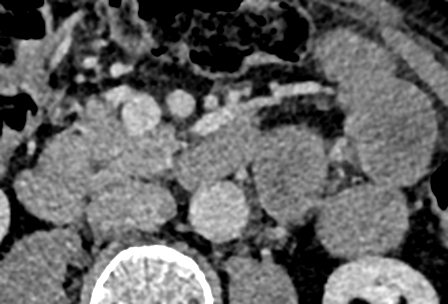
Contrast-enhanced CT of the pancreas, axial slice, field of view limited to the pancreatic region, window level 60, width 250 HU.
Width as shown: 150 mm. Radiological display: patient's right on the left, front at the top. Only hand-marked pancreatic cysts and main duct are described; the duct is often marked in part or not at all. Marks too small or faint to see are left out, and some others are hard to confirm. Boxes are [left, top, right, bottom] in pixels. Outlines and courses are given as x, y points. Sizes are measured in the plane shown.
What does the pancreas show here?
No pancreatic cyst is seen on this slice. The main pancreatic duct is cut across, about 4 mm in diameter. Position of the main duct: (95, 165).